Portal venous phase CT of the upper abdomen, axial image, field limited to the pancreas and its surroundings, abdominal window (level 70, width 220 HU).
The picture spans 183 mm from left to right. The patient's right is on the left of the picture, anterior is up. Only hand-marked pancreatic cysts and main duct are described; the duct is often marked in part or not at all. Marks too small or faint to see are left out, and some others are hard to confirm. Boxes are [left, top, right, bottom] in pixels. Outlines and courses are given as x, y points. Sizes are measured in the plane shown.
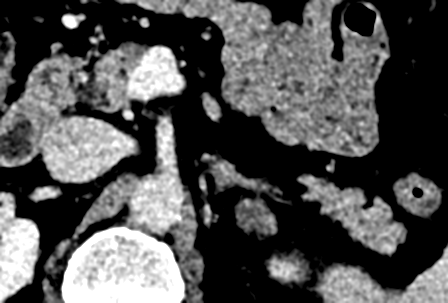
This slice shows a cyst in the pancreas, about 1.4 x 1.0 cm. Its attenuation is about 30 HU. It lies about 4 mm from the main duct. The main duct crosses this plane, about 4 mm wide. Position of the cyst: [82, 80, 111, 107]. Position of the main duct: (121, 74).